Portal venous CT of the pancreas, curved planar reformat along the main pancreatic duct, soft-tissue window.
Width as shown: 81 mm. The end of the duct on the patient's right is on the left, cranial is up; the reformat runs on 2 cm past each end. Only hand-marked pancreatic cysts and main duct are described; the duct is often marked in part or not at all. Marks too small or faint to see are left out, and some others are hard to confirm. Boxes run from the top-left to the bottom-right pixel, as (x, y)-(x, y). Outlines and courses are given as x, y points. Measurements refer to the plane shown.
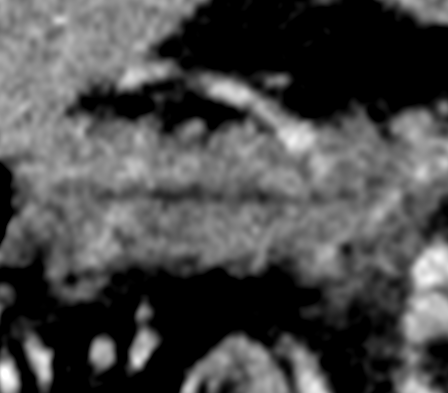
Findings: The longest visible stretch of the main duct spans about 40 mm, with one further segment on this reformat; it is 2 to 4 mm in caliber. First duct segment at (107, 194). The second duct segment runs through (136, 190) (184, 195) (233, 198) (299, 201) (345, 195).
Impression: Main pancreatic duct up to about 4 mm in this view.